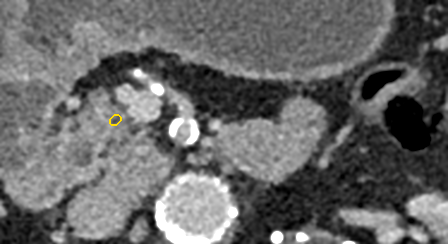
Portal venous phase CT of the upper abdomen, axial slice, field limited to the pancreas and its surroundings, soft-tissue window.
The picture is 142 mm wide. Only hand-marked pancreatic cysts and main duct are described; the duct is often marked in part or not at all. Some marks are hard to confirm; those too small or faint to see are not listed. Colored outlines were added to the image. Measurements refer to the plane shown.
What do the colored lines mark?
The yellow outline marks a pancreatic cyst. There is a pancreatic cyst, measuring about 4 mm on this slice.